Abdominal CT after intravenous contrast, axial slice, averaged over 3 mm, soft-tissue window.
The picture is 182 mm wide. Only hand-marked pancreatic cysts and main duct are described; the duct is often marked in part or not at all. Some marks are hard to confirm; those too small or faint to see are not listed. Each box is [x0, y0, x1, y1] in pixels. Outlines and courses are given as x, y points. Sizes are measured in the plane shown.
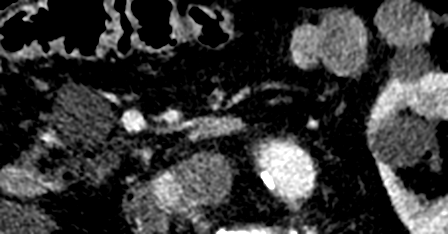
- Cysts: There is a pancreatic cystic lesion, measuring about 28 x 22 mm on this slice.
- Position: The edge of the cyst runs through 67,84 75,86 81,85 89,89 108,104 113,114 114,120 108,133 102,140 94,145 84,145 70,140 57,127 54,121 54,111 57,105 59,94 63,87.
- Impression: Cystic lesion in the pancreas.